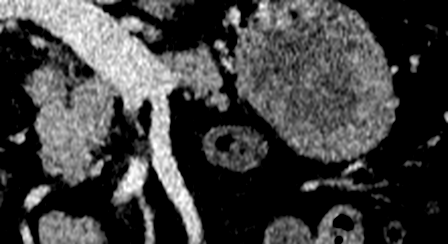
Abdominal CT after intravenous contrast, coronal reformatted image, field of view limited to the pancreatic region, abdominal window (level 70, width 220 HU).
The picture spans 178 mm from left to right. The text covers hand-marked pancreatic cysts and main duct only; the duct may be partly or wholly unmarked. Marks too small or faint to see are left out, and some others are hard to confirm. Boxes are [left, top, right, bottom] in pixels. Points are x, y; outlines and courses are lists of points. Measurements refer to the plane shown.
- Cysts: This plane does not pass through a cyst.
- Main duct: The main duct is cut in two separate segments on this plane, about 2 mm wide.
- Position: First duct segment at (96, 114). Second duct segment: (193, 66).
- Impression: Main pancreatic duct up to about 2 mm in this view.